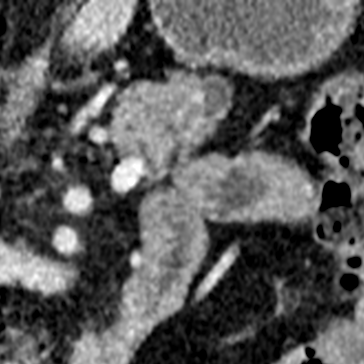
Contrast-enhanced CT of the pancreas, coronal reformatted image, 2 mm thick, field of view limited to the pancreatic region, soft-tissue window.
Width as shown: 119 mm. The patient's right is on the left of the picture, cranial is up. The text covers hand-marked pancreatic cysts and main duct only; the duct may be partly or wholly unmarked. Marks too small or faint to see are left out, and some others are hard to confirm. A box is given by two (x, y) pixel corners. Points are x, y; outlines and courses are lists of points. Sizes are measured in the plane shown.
Findings: A cyst is seen in the pancreas; it measures about 10 x 9 mm here. It measures about 20 HU. The main pancreatic duct is cut across, about 3 mm in diameter. Cyst at (204, 80)-(229, 106). Main duct at (168, 128).
IMPRESSION: Pancreatic cyst. Main duct up to about 3 mm wide where seen.